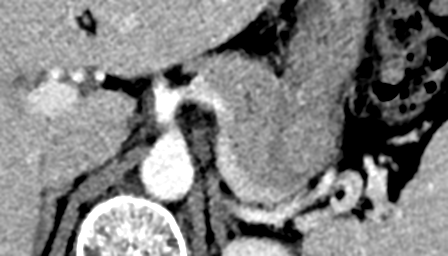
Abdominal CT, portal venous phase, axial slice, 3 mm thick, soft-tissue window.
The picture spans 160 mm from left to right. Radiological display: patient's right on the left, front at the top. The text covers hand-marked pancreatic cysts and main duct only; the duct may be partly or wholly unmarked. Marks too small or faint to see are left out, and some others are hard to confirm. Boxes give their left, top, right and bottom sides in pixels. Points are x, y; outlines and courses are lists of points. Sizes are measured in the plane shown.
FINDINGS: This slice does not pass through a cyst. The main duct crosses this plane, about 3 mm in caliber. Main duct at (247, 96).
Impression: Main duct up to about 3 mm wide where seen.